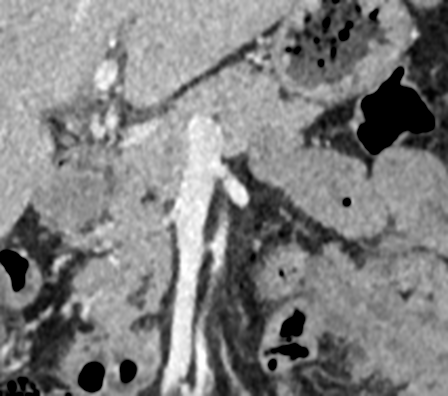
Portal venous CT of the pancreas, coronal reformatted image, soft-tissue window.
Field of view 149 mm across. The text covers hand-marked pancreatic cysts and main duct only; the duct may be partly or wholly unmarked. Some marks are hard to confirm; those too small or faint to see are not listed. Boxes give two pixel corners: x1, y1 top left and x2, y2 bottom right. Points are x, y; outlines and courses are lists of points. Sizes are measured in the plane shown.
Findings: There is a pancreatic cystic lesion, measuring about 6 x 5 mm on this plane. The main pancreatic duct is cut across, about 3 mm in diameter. Position of the cyst: x1=141 y1=189 x2=156 y2=204. Position of the main duct: (168, 151).
Conclusion: Pancreatic cystic lesion. Main duct up to about 3 mm wide where seen.